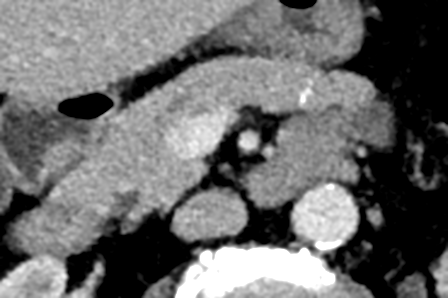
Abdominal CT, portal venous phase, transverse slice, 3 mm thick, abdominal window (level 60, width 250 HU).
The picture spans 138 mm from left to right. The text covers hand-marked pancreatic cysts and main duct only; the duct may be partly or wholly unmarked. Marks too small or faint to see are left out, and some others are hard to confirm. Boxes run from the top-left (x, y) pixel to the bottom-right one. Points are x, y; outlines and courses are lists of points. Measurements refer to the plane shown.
- Cysts: No pancreatic cyst is seen on this slice.
- Main duct: A 6 mm stretch of the main pancreatic duct lies in the plane, about 2 mm in caliber.
- Position: The main duct runs through 171,108 178,101.
- Impression: Main pancreatic duct up to about 2 mm in this view.